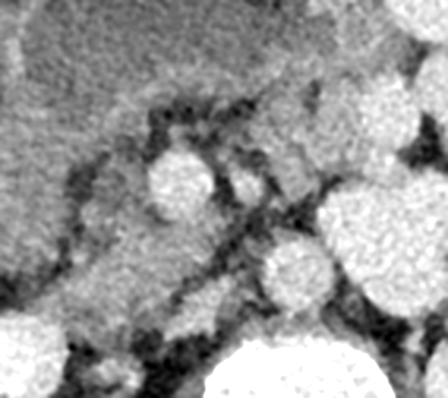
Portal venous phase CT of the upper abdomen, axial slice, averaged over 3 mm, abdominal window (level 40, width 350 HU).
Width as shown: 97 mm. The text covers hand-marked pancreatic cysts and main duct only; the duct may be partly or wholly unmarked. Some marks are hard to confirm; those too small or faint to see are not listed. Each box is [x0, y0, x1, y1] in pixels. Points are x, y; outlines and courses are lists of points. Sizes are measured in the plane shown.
Pancreatic cyst, about 9 by 6 mm in this plane. Its attenuation is about 25 HU. Cyst at [97, 172, 127, 214].